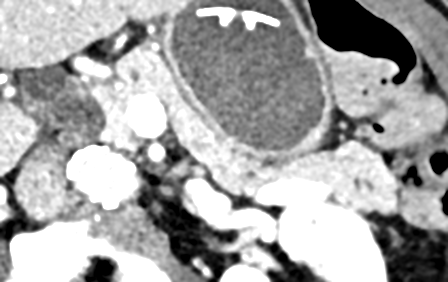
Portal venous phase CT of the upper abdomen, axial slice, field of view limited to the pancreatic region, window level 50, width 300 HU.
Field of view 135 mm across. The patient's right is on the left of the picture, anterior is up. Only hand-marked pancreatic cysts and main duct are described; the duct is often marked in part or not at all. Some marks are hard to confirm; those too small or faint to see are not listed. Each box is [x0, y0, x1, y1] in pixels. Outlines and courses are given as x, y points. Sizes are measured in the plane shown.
Findings: No pancreatic cyst is seen on this slice. The main pancreatic duct meets this plane in two places, about 3 mm wide. First duct segment: (134, 74). Second duct segment at (356, 181).
Impression: Main duct up to about 3 mm wide where seen.